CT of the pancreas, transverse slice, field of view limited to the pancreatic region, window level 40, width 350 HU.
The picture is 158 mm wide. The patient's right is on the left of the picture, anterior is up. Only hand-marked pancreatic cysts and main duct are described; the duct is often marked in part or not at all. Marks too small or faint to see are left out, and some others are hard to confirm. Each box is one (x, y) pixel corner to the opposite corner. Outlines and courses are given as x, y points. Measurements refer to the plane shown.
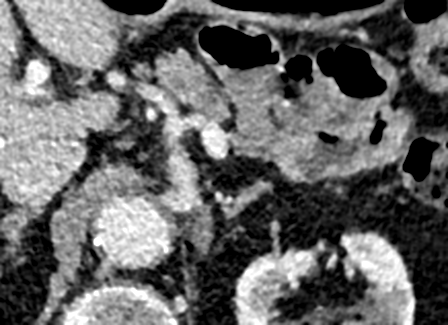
{"cysts": "This slice does not pass through a cyst.", "main duct": "The main duct crosses this plane, about 3 mm wide.", "position": "Main duct at (180, 84).", "impression": "Main duct up to about 3 mm wide where seen."}